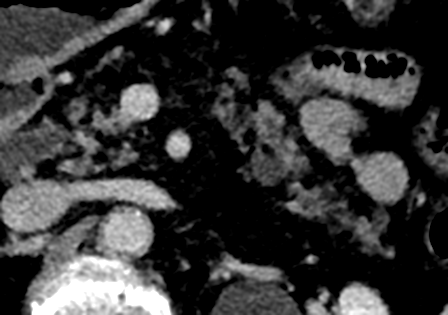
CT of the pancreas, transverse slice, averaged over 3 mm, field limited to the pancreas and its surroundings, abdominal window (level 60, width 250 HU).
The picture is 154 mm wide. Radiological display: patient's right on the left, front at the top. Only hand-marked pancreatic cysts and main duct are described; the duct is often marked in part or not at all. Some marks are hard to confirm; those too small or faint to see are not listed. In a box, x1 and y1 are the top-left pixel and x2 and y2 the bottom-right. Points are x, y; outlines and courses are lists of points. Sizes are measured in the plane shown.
FINDINGS: Pancreatic cystic lesion, about 10 by 7 mm in this plane. It measures about 0 HU. The edge of the cyst runs through 260,158 275,160 280,163 282,168 281,175 278,178 272,180 262,177 255,165 255,162.
Summary: Pancreatic cystic lesion.